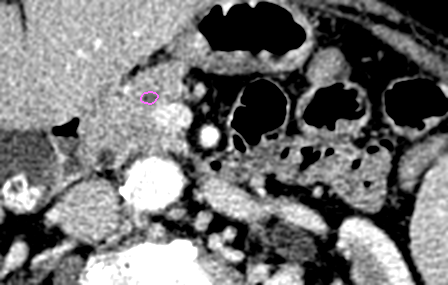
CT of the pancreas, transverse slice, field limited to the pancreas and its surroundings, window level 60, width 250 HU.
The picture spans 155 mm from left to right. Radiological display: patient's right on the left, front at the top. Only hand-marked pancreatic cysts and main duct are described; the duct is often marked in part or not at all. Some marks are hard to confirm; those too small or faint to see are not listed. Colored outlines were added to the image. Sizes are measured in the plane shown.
The pink outline marks the main pancreatic duct. The main pancreatic duct is cut across, about 2 mm wide.